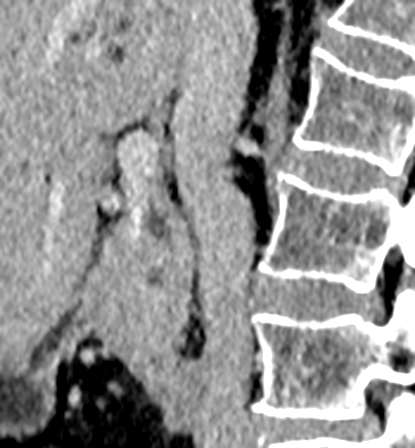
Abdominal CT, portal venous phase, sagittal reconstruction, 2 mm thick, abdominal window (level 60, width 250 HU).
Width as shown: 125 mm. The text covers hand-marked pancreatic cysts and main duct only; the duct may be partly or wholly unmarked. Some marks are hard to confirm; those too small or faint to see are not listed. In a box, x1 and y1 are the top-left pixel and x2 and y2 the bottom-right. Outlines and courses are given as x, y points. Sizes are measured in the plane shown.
The main pancreatic duct is cut across, about 3 mm wide. Main duct at (154, 275).